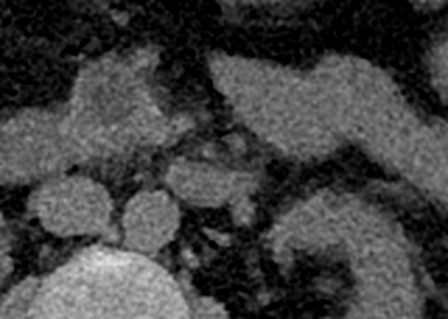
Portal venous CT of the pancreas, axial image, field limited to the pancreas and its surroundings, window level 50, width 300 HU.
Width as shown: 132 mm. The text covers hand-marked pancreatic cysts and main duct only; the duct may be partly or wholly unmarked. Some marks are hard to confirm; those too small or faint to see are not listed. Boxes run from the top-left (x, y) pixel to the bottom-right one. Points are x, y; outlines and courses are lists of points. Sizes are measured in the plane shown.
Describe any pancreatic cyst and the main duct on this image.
A cystic lesion is seen in the pancreas; it measures about 19 x 16 mm here. It measures about 0 HU. Outline of the cyst: 96,67 110,67 120,76 127,78 136,90 138,97 137,106 126,121 106,125 93,117 83,106 78,85 82,78.